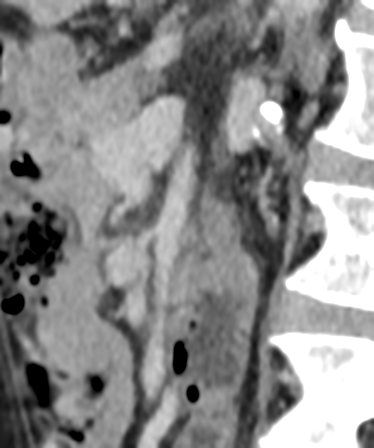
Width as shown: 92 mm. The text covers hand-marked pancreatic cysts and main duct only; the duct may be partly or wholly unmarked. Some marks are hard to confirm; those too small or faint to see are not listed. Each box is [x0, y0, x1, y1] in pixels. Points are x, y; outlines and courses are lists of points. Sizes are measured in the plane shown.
CT of the pancreas, sagittal reformat, field limited to the pancreas and its surroundings, abdominal window (level 40, width 350 HU).
On this image: This plane does not pass through a cyst. The main pancreatic duct is cut across, about 3 mm in diameter. Position of the main duct: (81, 145).
Summary: Main pancreatic duct up to about 3 mm in this view.